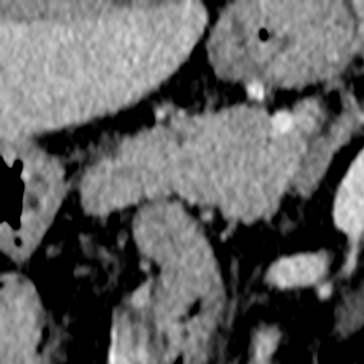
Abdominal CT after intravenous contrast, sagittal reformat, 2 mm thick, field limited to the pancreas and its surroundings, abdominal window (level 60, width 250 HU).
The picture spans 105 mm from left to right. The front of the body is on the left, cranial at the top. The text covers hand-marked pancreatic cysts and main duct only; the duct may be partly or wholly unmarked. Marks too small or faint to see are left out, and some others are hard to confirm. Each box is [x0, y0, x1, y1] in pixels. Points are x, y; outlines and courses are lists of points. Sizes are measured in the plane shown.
Pancreatic cystic lesion, about 8 x 7 mm in this plane. Cyst: [95, 135, 120, 158].